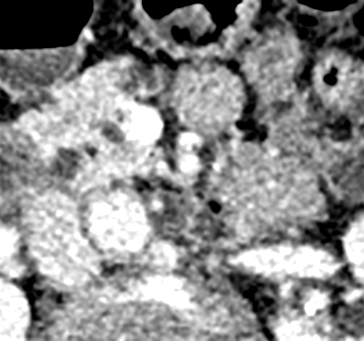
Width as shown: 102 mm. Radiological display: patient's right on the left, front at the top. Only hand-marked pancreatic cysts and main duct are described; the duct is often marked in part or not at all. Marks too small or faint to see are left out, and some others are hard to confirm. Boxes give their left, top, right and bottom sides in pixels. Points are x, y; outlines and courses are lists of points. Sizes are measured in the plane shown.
CT of the pancreas, transverse slice, averaged over 3 mm, field of view limited to the pancreatic region, abdominal window (level 50, width 250 HU).
{"cysts": "There is a pancreatic cyst, measuring about 6 by 4 mm on this slice.", "position": "Cyst at left=103, top=124, right=120, bottom=141.", "impression": "Cyst in the pancreas."}